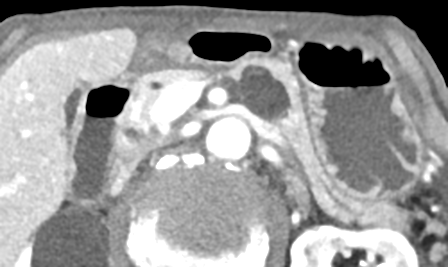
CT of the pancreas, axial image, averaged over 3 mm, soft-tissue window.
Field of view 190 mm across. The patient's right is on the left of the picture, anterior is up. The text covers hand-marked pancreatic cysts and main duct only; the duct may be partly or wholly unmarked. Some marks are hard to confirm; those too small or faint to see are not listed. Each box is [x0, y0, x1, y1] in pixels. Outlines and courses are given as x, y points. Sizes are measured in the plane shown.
Description: A cystic lesion is seen in the pancreas; it measures about 2.6 x 1.8 cm here. Its attenuation is about 15 HU. The main duct is cut in two separate segments on this slice, about 3 mm in caliber. Outline of the cyst: 248,66 259,66 265,68 276,80 283,85 289,99 289,104 285,114 279,116 274,120 268,121 253,113 246,106 244,102 244,96 240,90 240,79 243,70. First duct segment: (156, 85). Course of the second duct segment: 328,190 347,208.
IMPRESSION: Pancreatic cystic lesion, up to 26 mm. Main duct up to about 3 mm wide where seen.